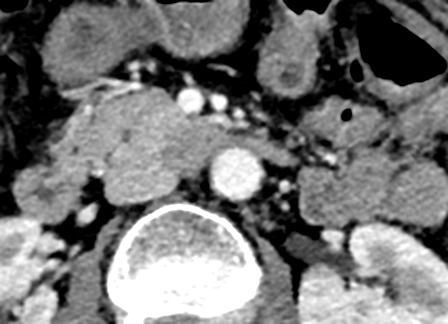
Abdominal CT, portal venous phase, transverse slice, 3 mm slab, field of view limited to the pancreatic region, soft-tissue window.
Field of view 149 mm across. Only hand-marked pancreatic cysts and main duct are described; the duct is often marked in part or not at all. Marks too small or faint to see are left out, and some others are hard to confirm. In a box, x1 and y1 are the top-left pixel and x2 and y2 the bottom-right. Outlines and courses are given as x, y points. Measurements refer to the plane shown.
{"cysts": "This slice does not pass through a cyst.", "main duct": "The main pancreatic duct is cut across, about 4 mm in diameter.", "position": "Main duct at (126, 134).", "impression": "Main duct up to about 4 mm wide where seen."}